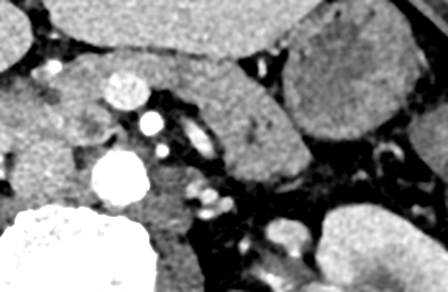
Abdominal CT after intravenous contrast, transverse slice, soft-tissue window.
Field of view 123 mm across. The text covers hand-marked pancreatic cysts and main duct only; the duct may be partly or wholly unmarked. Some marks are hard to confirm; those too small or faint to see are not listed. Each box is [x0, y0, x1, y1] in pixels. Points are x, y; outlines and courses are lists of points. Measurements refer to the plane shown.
Description: There is a pancreatic cyst, measuring about 8 by 5 mm on this slice. The edge of the cyst runs through 82,112 91,115 101,125 102,131 100,134 87,135 79,128 77,117.
Impression: Pancreatic cyst.